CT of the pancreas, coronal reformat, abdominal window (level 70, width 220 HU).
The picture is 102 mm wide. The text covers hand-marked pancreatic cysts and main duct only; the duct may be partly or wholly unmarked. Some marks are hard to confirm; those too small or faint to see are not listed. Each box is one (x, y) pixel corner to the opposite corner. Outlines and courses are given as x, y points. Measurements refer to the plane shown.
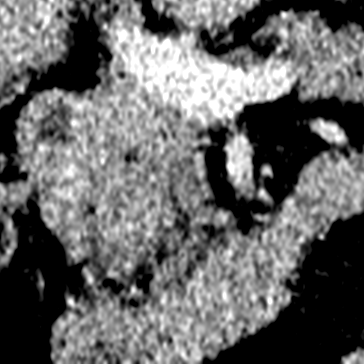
There is a pancreatic cystic lesion, measuring about 4 mm on this plane. Position of the cyst: (131, 156).